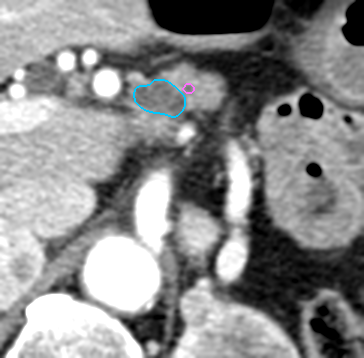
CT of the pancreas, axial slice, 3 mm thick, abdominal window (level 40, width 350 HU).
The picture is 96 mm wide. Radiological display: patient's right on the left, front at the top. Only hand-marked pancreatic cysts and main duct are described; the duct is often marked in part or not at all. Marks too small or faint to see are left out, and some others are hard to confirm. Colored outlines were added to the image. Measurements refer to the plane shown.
The blue outline marks a pancreatic cyst. The structure outlined in pink is the main pancreatic duct. This slice shows a cystic lesion in the pancreas, about 14 by 8 mm. Its attenuation is about 35 HU; the surrounding tissue measures about 70 HU. The main pancreatic duct is cut across, about 2 mm wide.